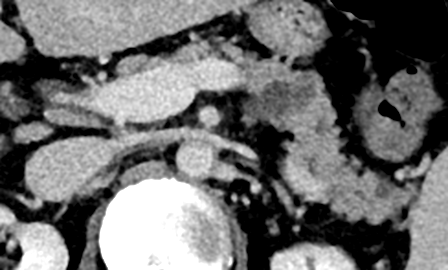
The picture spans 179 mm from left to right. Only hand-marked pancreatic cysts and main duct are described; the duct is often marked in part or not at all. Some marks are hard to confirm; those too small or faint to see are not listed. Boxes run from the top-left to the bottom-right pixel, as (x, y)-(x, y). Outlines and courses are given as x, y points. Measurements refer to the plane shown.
Contrast-enhanced CT of the pancreas, transverse slice, averaged over 3 mm, field of view limited to the pancreatic region, window level 50, width 250 HU.
This slice shows a cystic lesion in the pancreas, about 29 x 15 mm. It measures about 15 HU. The main pancreatic duct meets this plane in two places, about 4 mm in caliber. Outline of the cyst: (274, 81) (294, 82) (296, 83) (293, 89) (295, 91) (299, 90) (307, 84) (310, 84) (313, 87) (314, 95) (305, 102) (300, 104) (293, 104) (290, 108) (290, 111) (280, 118) (273, 118) (269, 120) (261, 120) (256, 118) (246, 109) (246, 105) (253, 97) (257, 96) (266, 85). First duct segment: (319, 127). Second duct segment at (357, 192).